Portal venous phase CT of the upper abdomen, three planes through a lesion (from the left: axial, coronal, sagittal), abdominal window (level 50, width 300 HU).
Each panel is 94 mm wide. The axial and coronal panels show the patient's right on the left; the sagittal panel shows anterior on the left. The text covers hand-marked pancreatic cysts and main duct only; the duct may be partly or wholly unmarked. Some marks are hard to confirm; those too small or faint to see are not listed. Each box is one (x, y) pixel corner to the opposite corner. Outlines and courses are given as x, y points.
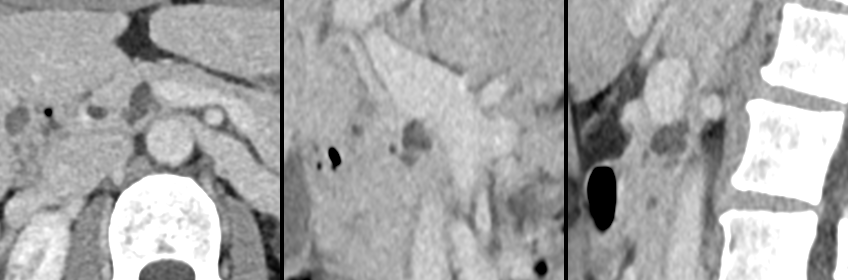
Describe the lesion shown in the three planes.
The three planes cross in a pancreatic cyst. Here it spans about 12 mm from side to side, 14 mm from front to back and 16 mm from top to bottom. It extends beyond these planes, to about 23 mm at its longest. The panels also cut one other cyst. The attenuation of the central lesion is about 25 HU. The main pancreatic duct is visible on the coronal and sagittal panels, about 3 mm wide. Position of the cyst on the axial panel: (123, 82) to (159, 123). Cyst on the coronal panel: (402, 120) to (429, 167). Cyst on the sagittal panel at (650, 119) to (688, 155).